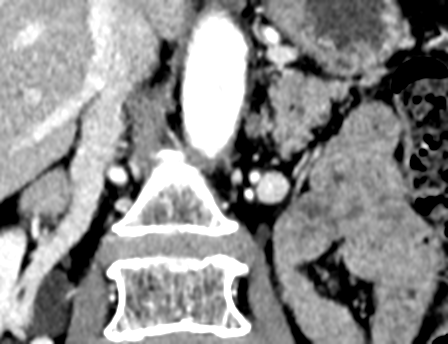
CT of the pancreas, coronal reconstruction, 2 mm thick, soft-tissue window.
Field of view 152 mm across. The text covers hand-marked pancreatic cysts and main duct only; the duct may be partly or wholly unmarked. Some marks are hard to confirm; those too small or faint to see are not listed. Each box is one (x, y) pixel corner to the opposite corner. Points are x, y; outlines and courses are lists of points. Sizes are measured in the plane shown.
This plane does not pass through a cyst. The main pancreatic duct is cut across, about 3 mm wide. Main duct at (300, 111).